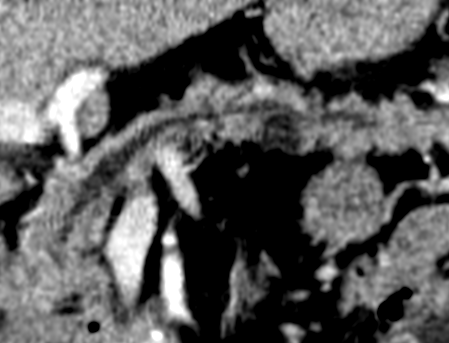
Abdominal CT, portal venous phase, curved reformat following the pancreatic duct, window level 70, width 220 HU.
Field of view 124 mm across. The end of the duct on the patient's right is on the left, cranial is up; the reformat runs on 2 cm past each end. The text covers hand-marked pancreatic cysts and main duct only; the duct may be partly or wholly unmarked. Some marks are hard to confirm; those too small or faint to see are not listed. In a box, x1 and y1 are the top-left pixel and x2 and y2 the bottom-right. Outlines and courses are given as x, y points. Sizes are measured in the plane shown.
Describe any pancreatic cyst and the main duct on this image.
This reformat shows a cyst in the pancreas, about 12 x 8 mm. It lies caudal to the duct, in the middle third of the reformat. Its attenuation is about -5 HU. It comes within 1 mm of the main duct here. The main pancreatic duct can be followed for about 55 mm in one stretch, and one shorter segment is also cut; it is 2 to 5 mm in diameter. Cyst: x1=264 y1=112 x2=301 y2=146. Course of the first duct segment: 70,219 88,194 115,162 140,140 180,122 210,115. Course of the second duct segment: 232,110 266,106 297,114 318,116 349,117 375,128.